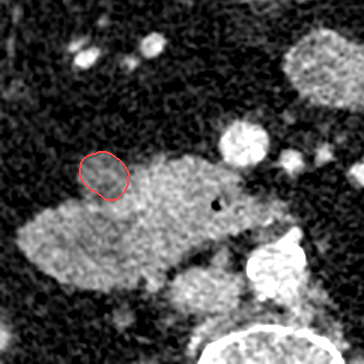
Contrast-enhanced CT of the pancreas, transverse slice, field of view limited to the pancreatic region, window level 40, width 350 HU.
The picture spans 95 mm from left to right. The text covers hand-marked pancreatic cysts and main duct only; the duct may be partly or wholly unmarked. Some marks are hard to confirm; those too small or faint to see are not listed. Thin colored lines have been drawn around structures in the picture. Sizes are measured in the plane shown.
On this image: The red outline marks a pancreatic cyst. This slice shows a cystic lesion in the pancreas, about 13 by 10 mm. Its attenuation is about 35 HU.
Conclusion: 13 mm cystic lesion in the pancreas.